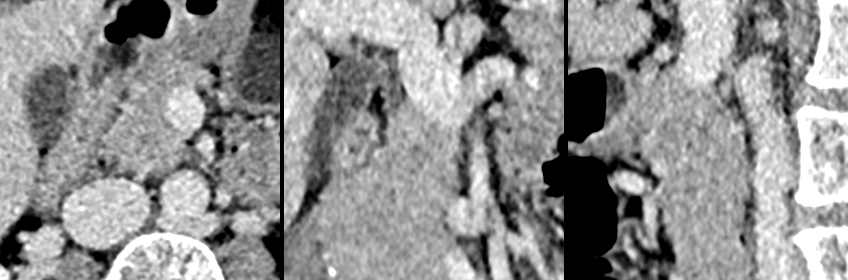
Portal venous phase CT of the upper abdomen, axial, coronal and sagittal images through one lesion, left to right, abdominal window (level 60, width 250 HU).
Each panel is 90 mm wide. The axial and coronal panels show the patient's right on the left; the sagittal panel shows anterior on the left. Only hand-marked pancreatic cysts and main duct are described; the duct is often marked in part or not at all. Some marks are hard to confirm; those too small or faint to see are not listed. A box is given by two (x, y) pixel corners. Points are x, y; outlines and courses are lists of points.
All three panels show a cyst in the pancreas. On these planes it measures about 3 mm transverse, 4 mm anteroposterior and 4 mm craniocaudal. Cyst on the axial panel: (143, 138). Cyst on the coronal panel at (415, 149). Position of the cyst on the sagittal panel: (703, 132).